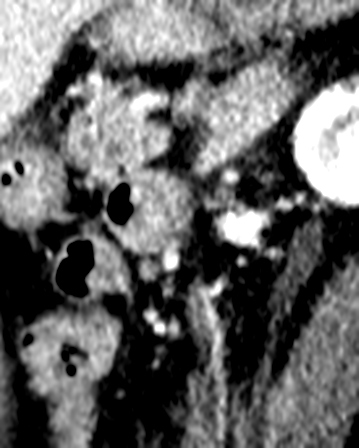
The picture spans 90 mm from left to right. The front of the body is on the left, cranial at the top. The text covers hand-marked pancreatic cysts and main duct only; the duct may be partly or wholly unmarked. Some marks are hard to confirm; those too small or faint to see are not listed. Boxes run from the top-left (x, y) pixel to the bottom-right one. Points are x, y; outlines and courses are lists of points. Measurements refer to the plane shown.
CT of the pancreas, sagittal reformatted image, averaged over 2 mm, field of view limited to the pancreatic region, soft-tissue window.
The main pancreatic duct is cut across, about 2 mm wide. Main duct at (100, 130).